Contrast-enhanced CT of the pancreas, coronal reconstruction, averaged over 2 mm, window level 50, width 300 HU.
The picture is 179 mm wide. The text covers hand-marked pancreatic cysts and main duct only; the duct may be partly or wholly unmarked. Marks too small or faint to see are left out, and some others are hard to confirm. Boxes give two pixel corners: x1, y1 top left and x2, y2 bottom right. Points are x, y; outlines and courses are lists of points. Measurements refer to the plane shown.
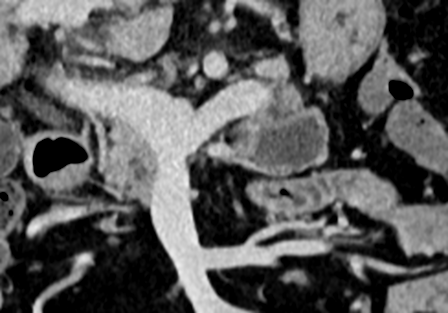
Three pancreatic cystic lesions are seen on this plane. From left to right on the picture: The first is about 4 mm. The second measures about 6 by 4 mm. The third is about 30 mm. The third measures about 5 HU. The main pancreatic duct is cut across, about 3 mm wide. Position of the first cyst: (132, 162). Second cyst at x1=235 y1=130 x2=248 y2=140. Outline of the third cyst: 276,95 281,99 280,108 283,111 290,112 295,117 299,118 312,117 316,120 323,131 324,143 316,157 310,162 304,163 300,166 291,166 270,164 253,158 257,134 262,128 273,124 273,121 268,114 268,108 277,102. Position of the main duct: (136, 150).